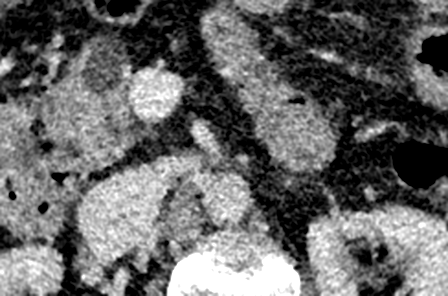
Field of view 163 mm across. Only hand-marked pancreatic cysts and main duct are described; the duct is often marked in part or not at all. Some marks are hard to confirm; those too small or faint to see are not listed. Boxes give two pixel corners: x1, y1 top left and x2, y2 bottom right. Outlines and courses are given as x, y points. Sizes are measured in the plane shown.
Abdominal CT after intravenous contrast, axial image, field limited to the pancreas and its surroundings, window level 50, width 300 HU.
- Cysts: There are three pancreatic cysts in view. They are listed from left to right on the picture. The first measures about 7 by 4 mm. The second measures about 22 by 15 mm. The third is about 10 x 4 mm.
- Measurements: The second measures about 10 HU.
- Position: Position of the first cyst: x1=65 y1=141 x2=80 y2=156. Second cyst at x1=81 y1=37 x2=128 y2=95. The edge of the third cyst runs through 108,115 112,116 112,124 120,130 120,138 118,140 108,128 108,122 106,119.
- Impression: Three pancreatic cysts in this view.